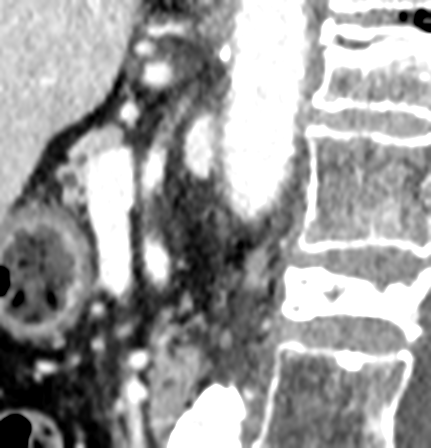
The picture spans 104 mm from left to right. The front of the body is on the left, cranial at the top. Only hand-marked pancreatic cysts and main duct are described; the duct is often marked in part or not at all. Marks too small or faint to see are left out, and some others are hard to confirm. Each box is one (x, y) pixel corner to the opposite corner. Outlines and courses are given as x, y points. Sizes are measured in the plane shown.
Portal venous phase CT of the upper abdomen, sagittal reformat, averaged over 2 mm, field limited to the pancreas and its surroundings, abdominal window (level 50, width 300 HU).
There is a pancreatic cystic lesion, measuring about 4 mm on this plane. Position of the cyst: (70, 180).